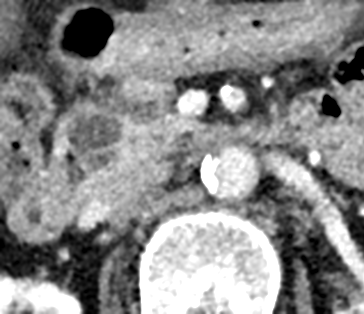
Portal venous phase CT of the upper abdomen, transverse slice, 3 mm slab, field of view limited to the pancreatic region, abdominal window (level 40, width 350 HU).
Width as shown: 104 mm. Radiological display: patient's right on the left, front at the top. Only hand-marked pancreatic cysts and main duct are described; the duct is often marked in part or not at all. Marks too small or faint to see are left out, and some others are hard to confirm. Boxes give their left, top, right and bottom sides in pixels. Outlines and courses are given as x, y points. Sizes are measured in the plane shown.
This slice shows a cystic lesion in the pancreas, about 16 by 11 mm. It measures about 15 HU. Outline of the cyst: (94, 114) (115, 116) (121, 126) (120, 137) (112, 144) (85, 153) (79, 153) (70, 144) (66, 136) (66, 128) (79, 117).